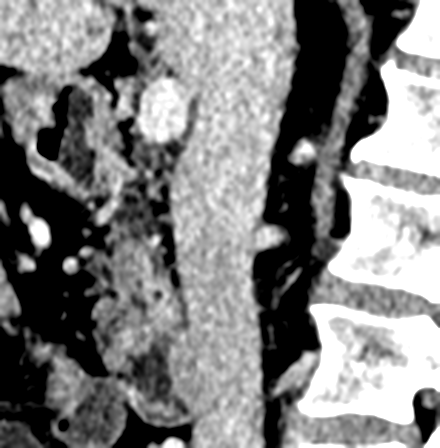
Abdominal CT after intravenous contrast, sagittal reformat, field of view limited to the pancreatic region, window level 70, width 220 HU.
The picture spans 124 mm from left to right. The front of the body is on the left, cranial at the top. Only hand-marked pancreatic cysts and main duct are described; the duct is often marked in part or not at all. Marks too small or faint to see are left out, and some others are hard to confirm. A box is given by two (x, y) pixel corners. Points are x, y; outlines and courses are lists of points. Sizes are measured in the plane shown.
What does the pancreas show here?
Pancreatic cyst, about 13 by 10 mm in this plane. Its attenuation is about 10 HU. Position of the cyst: (108, 202)-(151, 237).